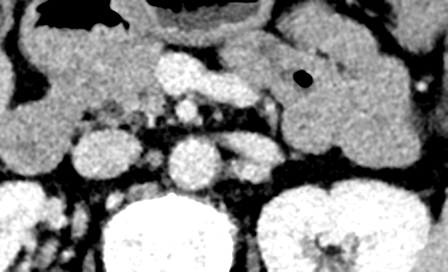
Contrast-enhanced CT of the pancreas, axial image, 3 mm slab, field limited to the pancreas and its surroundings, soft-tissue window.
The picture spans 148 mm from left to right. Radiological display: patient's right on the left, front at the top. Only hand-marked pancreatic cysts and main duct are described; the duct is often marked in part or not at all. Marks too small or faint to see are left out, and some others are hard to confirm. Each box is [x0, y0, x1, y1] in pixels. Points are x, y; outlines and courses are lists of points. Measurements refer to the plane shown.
Pancreatic cystic lesion, about 6 mm in this plane. It lies about 5 mm from the main duct. The main duct crosses this plane, about 2 mm in diameter. Cyst: [129, 112, 145, 129]. Position of the main duct: (142, 94).